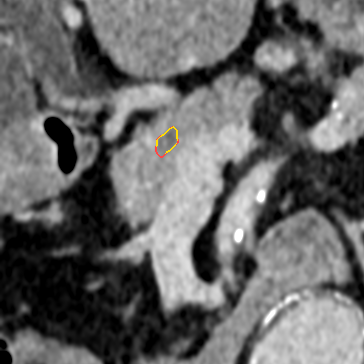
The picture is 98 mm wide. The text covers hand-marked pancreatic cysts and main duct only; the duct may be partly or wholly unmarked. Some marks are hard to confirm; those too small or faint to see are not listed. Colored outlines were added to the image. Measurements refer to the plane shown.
Abdominal CT, portal venous phase, coronal reformat, abdominal window (level 50, width 300 HU).
The yellow outline marks a pancreatic cyst. The structure outlined in red is the main pancreatic duct. A cyst is seen in the pancreas; it measures about 7 by 4 mm here. It lies less than 1 mm from the main pancreatic duct on this image. The main pancreatic duct is cut across, about 2 mm wide.